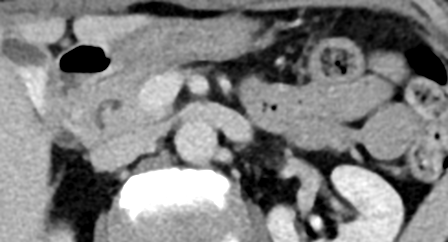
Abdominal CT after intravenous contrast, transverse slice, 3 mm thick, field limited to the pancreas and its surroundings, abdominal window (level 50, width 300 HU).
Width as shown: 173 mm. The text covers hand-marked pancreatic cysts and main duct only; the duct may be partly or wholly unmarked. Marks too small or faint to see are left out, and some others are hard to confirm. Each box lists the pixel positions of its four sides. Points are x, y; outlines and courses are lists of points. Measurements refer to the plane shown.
{"cysts": "Pancreatic cyst, about 4 mm in this plane.", "position": "Cyst: (116, 104).", "impression": "Cyst in the pancreas."}